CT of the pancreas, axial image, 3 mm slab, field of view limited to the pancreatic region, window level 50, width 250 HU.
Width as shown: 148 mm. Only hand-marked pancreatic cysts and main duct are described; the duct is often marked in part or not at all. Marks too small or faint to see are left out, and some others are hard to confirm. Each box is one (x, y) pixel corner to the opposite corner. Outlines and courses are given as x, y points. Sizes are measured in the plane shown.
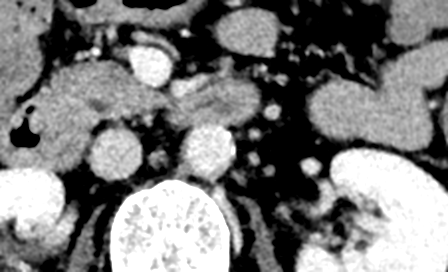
On this image: No pancreatic cyst is seen on this slice. The main pancreatic duct is cut across, about 4 mm in caliber. Main duct at (98, 105).
IMPRESSION: Main duct up to about 4 mm wide where seen.